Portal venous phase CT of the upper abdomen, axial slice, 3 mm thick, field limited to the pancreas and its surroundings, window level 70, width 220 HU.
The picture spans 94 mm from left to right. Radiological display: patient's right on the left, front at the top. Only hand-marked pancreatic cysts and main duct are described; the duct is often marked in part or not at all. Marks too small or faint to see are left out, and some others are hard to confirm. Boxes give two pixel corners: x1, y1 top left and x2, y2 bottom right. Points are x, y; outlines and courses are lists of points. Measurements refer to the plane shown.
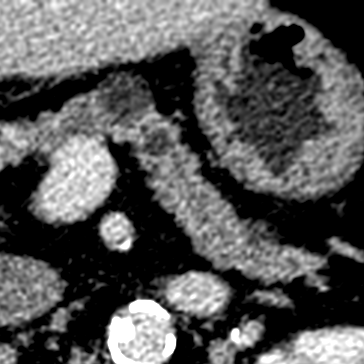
There are three pancreatic cystic lesions in view. From left to right on the picture: The first measures about 12 by 10 mm. The second is about 7 mm. The third measures about 8 x 7 mm. The attenuation of the second is about 20 HU; the surrounding tissue measures about 65 HU. First cyst at x1=100 y1=85 x2=144 y2=121. Position of the second cyst: x1=146 y1=129 x2=171 y2=154. Third cyst: x1=244 y1=222 x2=274 y2=248.